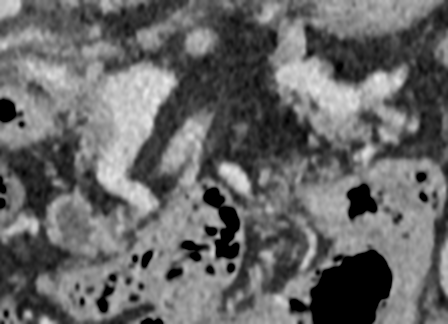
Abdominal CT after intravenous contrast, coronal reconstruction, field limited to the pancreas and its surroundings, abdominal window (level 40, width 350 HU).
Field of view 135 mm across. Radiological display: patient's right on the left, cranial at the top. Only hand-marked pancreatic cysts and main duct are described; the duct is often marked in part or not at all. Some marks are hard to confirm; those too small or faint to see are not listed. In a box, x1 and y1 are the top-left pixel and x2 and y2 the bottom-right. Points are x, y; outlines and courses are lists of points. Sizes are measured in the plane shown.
There is a pancreatic cystic lesion, measuring about 15 x 10 mm on this plane. Its attenuation is about 10 HU. The edge of the cyst runs through 70,207 78,208 91,228 88,241 75,253 64,246 59,222 56,216 59,209.